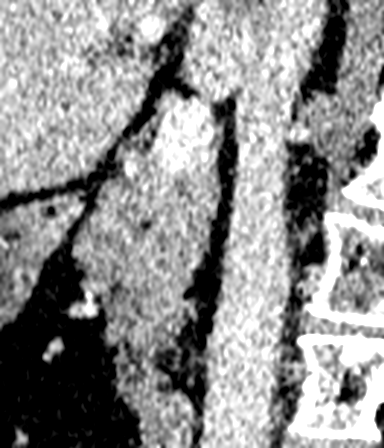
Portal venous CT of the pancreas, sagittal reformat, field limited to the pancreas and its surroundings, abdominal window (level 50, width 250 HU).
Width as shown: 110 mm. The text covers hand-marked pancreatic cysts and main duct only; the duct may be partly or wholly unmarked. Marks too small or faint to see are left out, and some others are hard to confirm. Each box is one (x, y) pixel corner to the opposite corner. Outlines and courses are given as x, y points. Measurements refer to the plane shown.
On this image: There is a pancreatic cyst, measuring about 3 mm on this plane. Position of the cyst: (146, 224).
Conclusion: Pancreatic cyst.